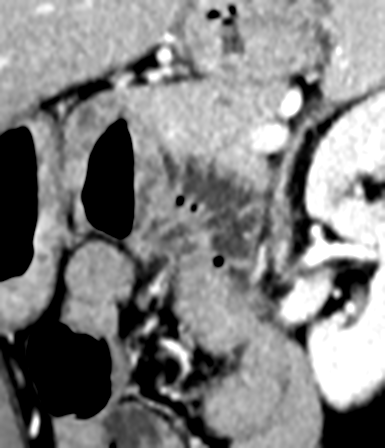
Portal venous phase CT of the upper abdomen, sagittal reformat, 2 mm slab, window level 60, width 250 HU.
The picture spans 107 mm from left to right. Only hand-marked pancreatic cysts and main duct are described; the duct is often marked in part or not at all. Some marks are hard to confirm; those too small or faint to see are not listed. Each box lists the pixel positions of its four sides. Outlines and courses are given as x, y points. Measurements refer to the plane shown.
This plane does not pass through a cyst. The main duct crosses this plane, about 2 mm in diameter. Main duct: (224, 102).